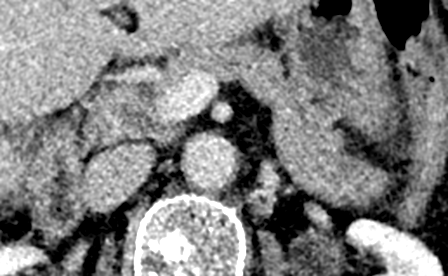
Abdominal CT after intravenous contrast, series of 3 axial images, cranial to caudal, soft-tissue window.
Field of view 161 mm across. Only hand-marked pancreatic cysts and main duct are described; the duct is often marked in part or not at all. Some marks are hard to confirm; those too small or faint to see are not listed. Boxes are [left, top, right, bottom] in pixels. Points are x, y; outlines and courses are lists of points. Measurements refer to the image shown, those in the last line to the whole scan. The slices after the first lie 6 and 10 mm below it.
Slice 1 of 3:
Pancreatic cyst, about 7 by 5 mm in this plane. The main duct is cut in three separate segments on this slice, about 2 mm in diameter. Position of the cyst: [138, 82, 152, 99]. First duct segment at (231, 64). Second duct segment at (272, 80). Position of the third duct segment: (301, 109).
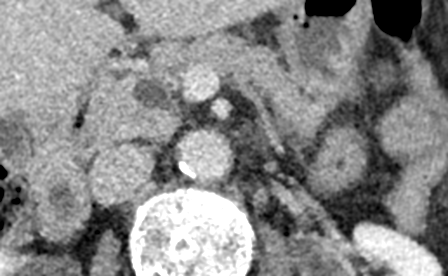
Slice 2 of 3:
There is a pancreatic cyst, measuring about 1.6 x 1.2 cm on this slice. The edge of the cyst runs through 143,78 161,79 166,86 166,94 171,104 169,109 147,108 131,95 131,91 136,82 139,79.
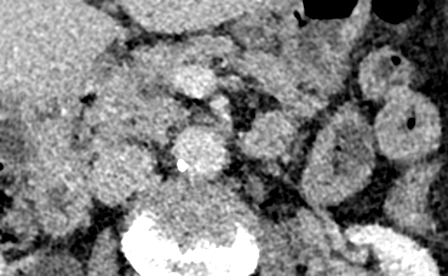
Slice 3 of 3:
There is a pancreatic cyst, measuring about 5 mm on this slice. Cyst at (141, 91).
Impression: One cyst in the pancreas, 18 mm.